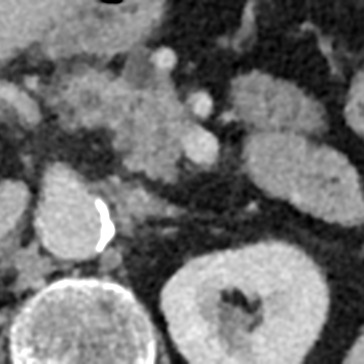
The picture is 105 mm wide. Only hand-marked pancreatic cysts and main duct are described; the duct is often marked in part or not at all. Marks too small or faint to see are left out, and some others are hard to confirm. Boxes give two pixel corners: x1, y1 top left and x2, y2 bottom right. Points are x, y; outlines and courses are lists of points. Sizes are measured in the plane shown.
Contrast-enhanced CT of the pancreas, axial slice, averaged over 3 mm, window level 40, width 350 HU.
This slice shows two cystic lesions in the pancreas. They are listed from left to right on the picture. The first measures about 5 mm. The second is about 11 x 9 mm. The attenuation of the second is about 0 HU. Position of the first cyst: (90, 100). Outline of the second cyst: 137,50 144,50 149,53 156,77 155,83 134,84 126,80 124,76 124,66 130,55.